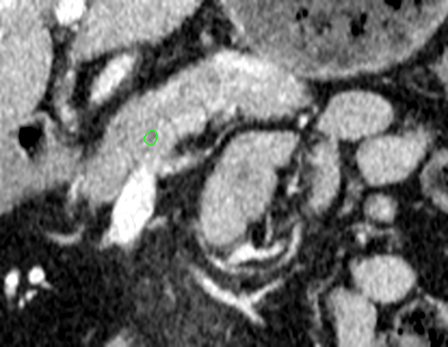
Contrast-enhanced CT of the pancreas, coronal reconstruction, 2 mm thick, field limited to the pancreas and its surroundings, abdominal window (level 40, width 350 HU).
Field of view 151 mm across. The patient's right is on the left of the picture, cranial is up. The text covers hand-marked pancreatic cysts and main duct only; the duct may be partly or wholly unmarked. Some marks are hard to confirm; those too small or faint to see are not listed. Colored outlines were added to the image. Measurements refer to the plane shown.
Findings: The structure outlined in green is a cystic lesion of the pancreas. This plane shows a cystic lesion in the pancreas, about 5 mm.
Conclusion: Cystic lesion in the pancreas.